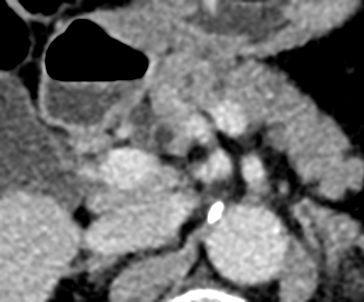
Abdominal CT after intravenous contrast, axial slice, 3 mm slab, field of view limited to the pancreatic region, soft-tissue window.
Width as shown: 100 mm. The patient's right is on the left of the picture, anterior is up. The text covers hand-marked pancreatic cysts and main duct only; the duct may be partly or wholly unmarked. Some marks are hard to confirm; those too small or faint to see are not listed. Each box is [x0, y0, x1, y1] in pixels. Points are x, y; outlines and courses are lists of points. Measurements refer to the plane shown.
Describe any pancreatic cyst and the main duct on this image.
There is a pancreatic cyst, measuring about 14 by 8 mm on this slice. Its attenuation is about 10 HU; the surrounding tissue measures about 60 HU. Cyst: [128, 103, 172, 144].